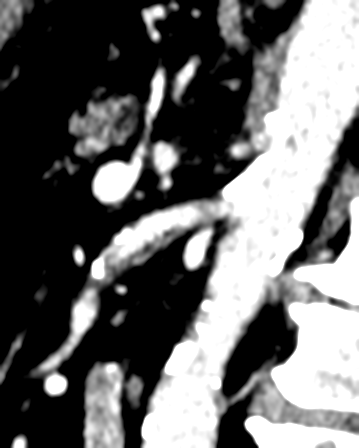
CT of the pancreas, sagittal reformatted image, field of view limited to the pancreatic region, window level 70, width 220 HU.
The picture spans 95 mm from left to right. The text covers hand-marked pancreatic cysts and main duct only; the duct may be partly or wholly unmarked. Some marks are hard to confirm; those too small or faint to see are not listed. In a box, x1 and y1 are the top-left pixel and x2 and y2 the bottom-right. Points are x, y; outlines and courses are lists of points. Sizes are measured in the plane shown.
On this image: This plane shows a cyst in the pancreas, about 3 mm. Position of the cyst: (126, 111).
Impression: Cyst in the pancreas.